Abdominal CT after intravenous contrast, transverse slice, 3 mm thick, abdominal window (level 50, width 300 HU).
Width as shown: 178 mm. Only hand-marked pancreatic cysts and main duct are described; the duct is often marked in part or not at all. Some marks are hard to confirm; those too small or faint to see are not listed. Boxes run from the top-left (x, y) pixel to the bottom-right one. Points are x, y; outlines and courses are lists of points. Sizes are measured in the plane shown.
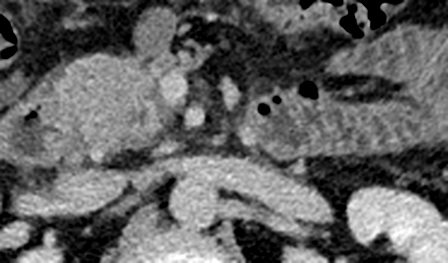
- Cysts: Pancreatic cystic lesion, about 7 x 5 mm in this plane.
- Position: Cyst: (131, 113) to (145, 124).
- Impression: Cystic lesion in the pancreas.